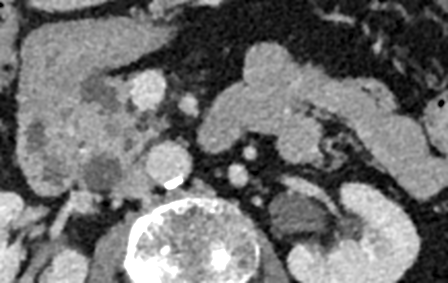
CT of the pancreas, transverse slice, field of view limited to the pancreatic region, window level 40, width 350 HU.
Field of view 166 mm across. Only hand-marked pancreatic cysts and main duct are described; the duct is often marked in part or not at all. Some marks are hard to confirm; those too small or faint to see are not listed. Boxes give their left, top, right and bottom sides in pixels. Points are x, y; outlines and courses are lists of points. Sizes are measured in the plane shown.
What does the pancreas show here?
Pancreatic cystic lesion, about 18 by 12 mm in this plane. It measures about 5 HU, against about 65 HU in the tissue around it. The main duct is cut in three separate segments on this slice, 5 to 7 mm in caliber. The edge of the cyst runs through (90, 74) (99, 74) (107, 85) (115, 89) (116, 98) (119, 103) (116, 111) (112, 112) (102, 106) (98, 101) (85, 102) (81, 100) (80, 83). Position of the first duct segment: (100, 112). Position of the second duct segment: (111, 129). Position of the third duct segment: (128, 144).